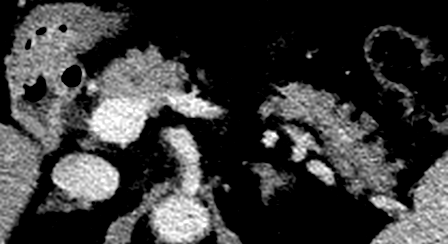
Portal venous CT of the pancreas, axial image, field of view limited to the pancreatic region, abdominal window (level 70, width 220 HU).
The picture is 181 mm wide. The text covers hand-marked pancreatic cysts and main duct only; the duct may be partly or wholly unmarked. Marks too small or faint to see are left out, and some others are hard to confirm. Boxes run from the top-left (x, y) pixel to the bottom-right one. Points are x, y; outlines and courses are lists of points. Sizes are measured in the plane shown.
Findings: This slice does not pass through a cyst. The main duct crosses this plane, about 3 mm in diameter. Position of the main duct: (135, 80).
IMPRESSION: Main pancreatic duct up to about 3 mm in this view.